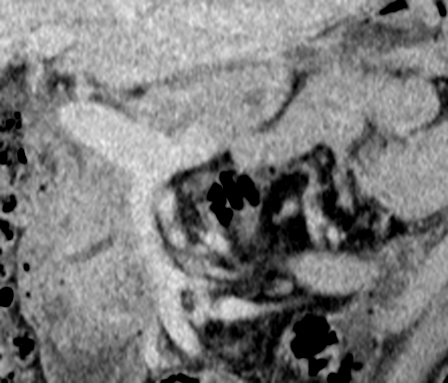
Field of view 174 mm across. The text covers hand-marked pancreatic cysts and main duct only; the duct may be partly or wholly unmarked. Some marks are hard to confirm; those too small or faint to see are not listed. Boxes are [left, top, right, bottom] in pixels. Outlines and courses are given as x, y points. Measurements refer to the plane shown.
CT of the pancreas, coronal reconstruction, 2 mm thick, abdominal window (level 50, width 250 HU).
Description: A cyst is seen in the pancreas; it measures about 9 by 8 mm here. It measures about 40 HU. The main pancreatic duct is cut across, about 3 mm in diameter. Cyst: [243, 89, 263, 107]. Main duct at (109, 240).
Impression: Cyst in the pancreas. Main duct up to about 3 mm wide where seen.